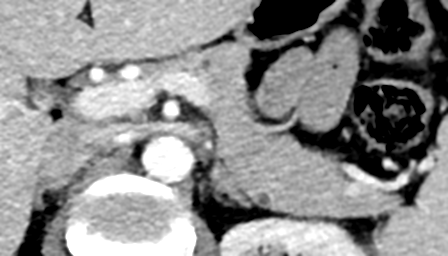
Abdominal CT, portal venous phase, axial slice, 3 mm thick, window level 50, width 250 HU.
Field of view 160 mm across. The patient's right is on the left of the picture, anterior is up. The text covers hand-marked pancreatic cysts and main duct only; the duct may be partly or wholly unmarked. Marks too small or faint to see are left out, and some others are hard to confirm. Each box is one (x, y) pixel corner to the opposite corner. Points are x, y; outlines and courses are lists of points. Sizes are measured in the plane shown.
Findings: Pancreatic cystic lesion, about 4 mm in this plane. The main pancreatic duct is cut across, about 3 mm in diameter. Cyst: (264, 199). Main duct at (205, 64).
Summary: Pancreatic cystic lesion. Main pancreatic duct up to about 3 mm in this view.